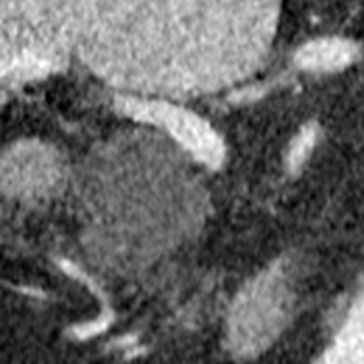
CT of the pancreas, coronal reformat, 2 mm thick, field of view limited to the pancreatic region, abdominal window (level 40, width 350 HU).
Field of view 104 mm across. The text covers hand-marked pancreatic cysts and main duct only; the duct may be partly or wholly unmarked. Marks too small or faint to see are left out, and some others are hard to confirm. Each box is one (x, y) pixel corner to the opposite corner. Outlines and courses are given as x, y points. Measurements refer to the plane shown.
Description: A cystic lesion is seen in the pancreas; it measures about 44 by 42 mm here. Its attenuation is about 5 HU. Cyst at (62, 136) to (207, 279).
Summary: Cystic lesion in the pancreas.